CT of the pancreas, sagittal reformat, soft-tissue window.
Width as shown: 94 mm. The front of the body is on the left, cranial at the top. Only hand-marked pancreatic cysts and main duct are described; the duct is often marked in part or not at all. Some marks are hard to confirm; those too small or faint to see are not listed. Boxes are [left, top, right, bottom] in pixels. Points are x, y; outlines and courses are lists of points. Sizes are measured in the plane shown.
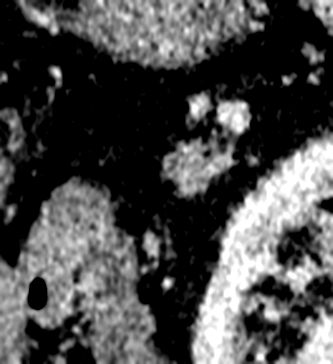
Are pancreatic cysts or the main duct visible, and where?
A cyst is seen in the pancreas; it measures about 3 mm here. Cyst: (208, 152).